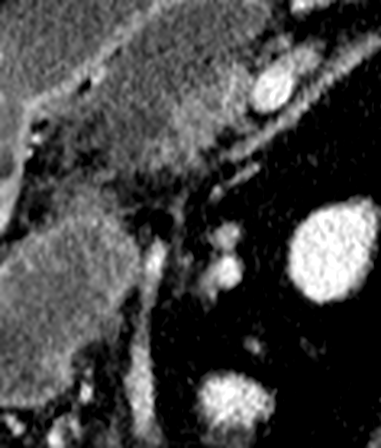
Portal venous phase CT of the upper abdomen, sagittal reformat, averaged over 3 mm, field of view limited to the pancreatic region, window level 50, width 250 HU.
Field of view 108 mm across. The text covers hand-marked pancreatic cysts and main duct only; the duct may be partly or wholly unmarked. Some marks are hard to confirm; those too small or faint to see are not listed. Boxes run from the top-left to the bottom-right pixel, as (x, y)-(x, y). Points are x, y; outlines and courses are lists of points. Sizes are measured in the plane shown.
FINDINGS: This plane does not pass through a cyst. The main duct crosses this plane, about 3 mm in diameter. Main duct at (214, 105).
IMPRESSION: Main pancreatic duct up to about 3 mm in this view.